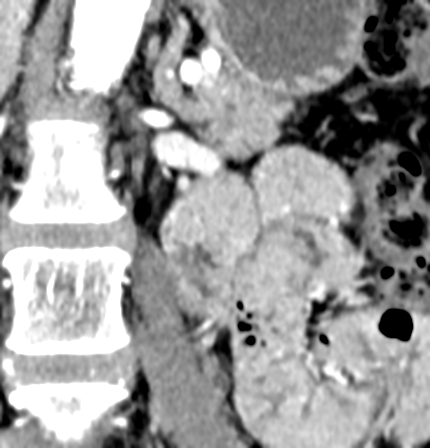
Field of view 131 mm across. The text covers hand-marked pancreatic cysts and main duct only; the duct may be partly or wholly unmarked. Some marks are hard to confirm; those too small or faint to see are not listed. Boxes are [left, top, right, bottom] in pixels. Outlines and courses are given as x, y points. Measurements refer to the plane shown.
Portal venous phase CT of the upper abdomen, coronal reformat, 2 mm thick, abdominal window (level 50, width 250 HU).
Findings: This plane does not pass through a cyst. The main duct crosses this plane, about 3 mm in diameter. Position of the main duct: (230, 108).
Impression: Main pancreatic duct up to about 3 mm in this view.